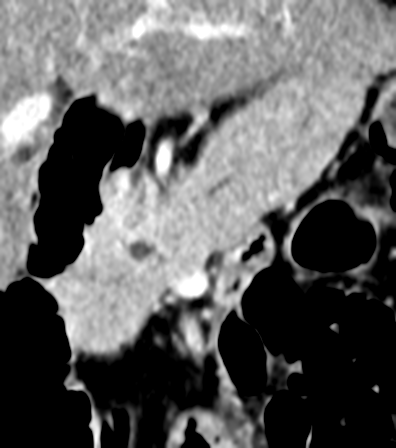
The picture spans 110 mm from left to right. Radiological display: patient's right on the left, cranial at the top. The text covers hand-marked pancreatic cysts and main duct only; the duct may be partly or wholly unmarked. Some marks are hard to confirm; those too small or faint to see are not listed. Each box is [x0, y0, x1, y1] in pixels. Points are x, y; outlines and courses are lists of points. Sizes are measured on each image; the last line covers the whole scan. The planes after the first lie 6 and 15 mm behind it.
Abdominal CT after intravenous contrast, 3 coronal reformats from front to back, soft-tissue window.
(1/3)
This plane shows a cystic lesion in the pancreas, about 6 x 5 mm. The main pancreatic duct meets this plane in two places, about 3 mm in caliber. Position of the cyst: [129, 241, 151, 258]. The first duct segment runs through 210,192 225,180. Second duct segment: (305, 122).
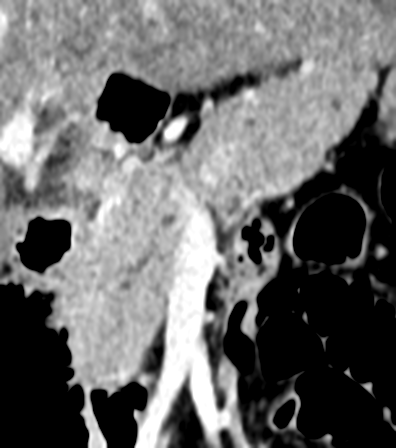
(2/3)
The main duct crosses this plane, about 2 mm wide. Main duct at (168, 220).
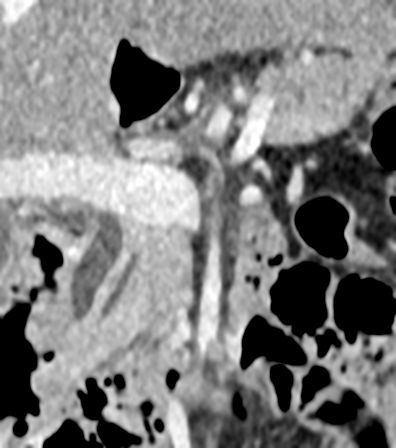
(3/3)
No pancreatic cyst is seen on this plane. The main duct can be followed for about 20 mm on this plane, about 3 mm in diameter. The main duct runs through 105,311 120,285 133,258.
IMPRESSION: One cystic lesion in the pancreas, 9 mm. Main pancreatic duct up to about 3 mm.